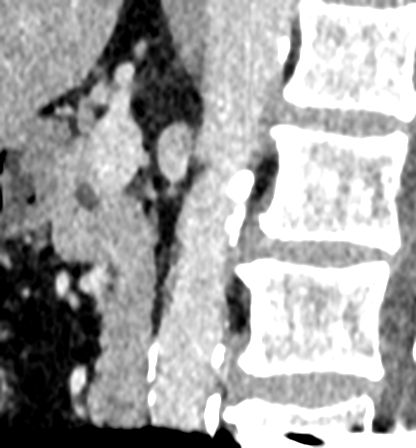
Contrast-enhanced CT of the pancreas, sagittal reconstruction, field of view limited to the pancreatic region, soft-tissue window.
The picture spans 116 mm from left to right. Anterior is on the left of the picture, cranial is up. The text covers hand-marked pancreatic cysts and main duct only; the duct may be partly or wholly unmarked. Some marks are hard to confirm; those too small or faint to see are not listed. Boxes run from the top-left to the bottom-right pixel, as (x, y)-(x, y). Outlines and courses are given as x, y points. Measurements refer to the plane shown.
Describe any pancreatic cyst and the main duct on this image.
No pancreatic cyst is seen on this plane. The main duct crosses this plane, about 4 mm in caliber. Main duct: (87, 204).